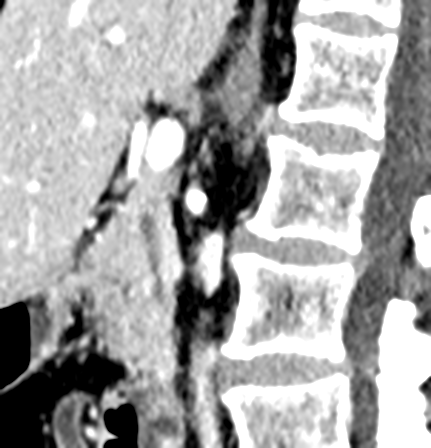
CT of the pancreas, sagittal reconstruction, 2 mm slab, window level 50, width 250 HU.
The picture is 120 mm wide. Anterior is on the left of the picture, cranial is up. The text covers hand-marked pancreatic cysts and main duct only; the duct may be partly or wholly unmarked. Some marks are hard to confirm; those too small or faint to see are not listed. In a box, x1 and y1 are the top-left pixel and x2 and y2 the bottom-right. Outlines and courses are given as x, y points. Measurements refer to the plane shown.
Description: The main duct can be followed for about 15 mm on this plane, about 3 mm in caliber. The main duct runs through 146,220 152,248 154,267.
Impression: Main pancreatic duct up to about 3 mm in this view.